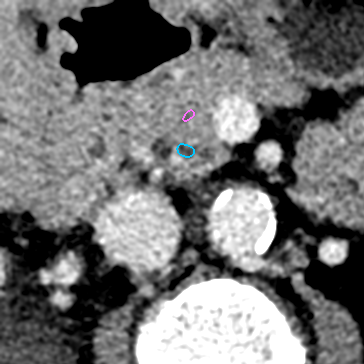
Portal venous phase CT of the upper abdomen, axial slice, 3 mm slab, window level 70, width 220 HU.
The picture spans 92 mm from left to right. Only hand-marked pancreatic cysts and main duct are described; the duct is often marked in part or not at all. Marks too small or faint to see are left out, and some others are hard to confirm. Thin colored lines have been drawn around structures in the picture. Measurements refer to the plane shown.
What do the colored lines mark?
The blue outline marks a pancreatic cyst. The pink outline marks the main pancreatic duct. A cystic lesion is seen in the pancreas; it measures about 4 mm here. It lies about 7 mm from the main duct. The main duct crosses this plane, about 2 mm wide.